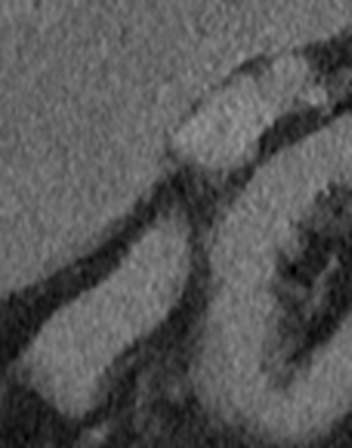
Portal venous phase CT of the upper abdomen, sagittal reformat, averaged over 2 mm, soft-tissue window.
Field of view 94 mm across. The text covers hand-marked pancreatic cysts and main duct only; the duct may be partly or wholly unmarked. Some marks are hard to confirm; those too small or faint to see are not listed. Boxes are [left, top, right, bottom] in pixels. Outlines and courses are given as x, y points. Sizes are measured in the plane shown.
No pancreatic cyst is seen on this plane. The main pancreatic duct is cut across, about 3 mm in caliber. Position of the main duct: (221, 126).